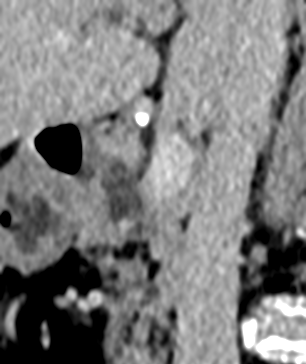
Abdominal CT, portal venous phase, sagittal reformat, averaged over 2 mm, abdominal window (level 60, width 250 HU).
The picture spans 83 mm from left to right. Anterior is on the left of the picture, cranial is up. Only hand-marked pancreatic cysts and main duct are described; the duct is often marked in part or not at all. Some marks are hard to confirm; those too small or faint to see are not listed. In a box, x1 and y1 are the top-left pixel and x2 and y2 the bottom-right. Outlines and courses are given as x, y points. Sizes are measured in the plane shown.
On this image: There is a pancreatic cystic lesion, measuring about 17 by 11 mm on this plane. Its attenuation is about 20 HU. Cyst at x1=103 y1=160 x2=142 y2=222.
IMPRESSION: Pancreatic cystic lesion.